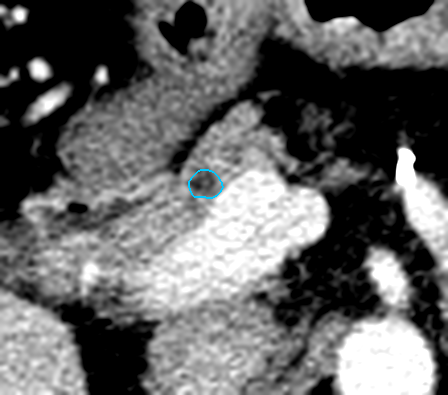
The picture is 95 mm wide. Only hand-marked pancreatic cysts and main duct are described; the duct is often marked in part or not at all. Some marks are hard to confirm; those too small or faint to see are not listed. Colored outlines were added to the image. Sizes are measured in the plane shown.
Abdominal CT, portal venous phase, axial slice, 3 mm thick, field of view limited to the pancreatic region, soft-tissue window.
The blue outline marks a pancreatic cyst. This slice shows a cystic lesion in the pancreas, about 7 by 5 mm.